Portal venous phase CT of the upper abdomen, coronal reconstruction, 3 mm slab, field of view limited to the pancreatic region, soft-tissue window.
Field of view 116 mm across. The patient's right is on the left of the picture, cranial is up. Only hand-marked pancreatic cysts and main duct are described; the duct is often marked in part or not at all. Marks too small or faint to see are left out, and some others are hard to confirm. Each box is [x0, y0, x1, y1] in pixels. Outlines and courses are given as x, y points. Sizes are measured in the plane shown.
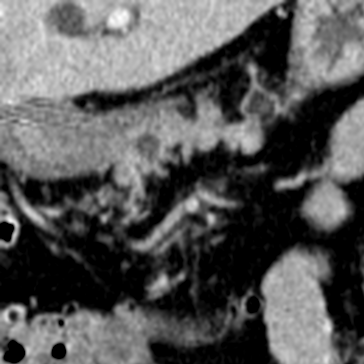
Findings: Pancreatic cyst, about 7 mm in this plane. It measures about 15 HU. Cyst at [138, 133, 158, 154].
IMPRESSION: Cyst in the pancreas.